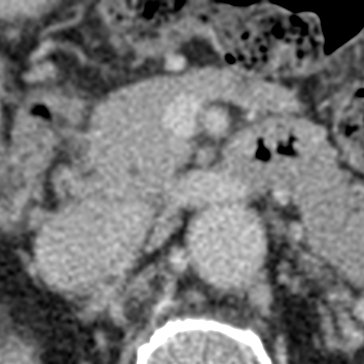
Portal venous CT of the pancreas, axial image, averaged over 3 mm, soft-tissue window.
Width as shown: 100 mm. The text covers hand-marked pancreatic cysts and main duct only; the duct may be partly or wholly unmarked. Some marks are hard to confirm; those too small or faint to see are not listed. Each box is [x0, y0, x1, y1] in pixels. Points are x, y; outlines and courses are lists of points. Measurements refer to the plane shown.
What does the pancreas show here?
A cystic lesion is seen in the pancreas; it measures about 4 mm here. Cyst at (243, 82).